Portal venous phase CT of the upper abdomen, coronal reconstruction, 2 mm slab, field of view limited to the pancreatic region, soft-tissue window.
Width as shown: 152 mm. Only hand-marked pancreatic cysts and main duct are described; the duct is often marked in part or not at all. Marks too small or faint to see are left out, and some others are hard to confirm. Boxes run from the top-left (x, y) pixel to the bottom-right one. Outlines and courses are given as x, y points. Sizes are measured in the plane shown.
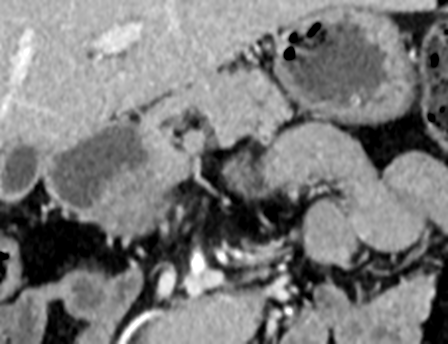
This plane does not pass through a cyst. The main pancreatic duct meets this plane in two places, about 3 mm in diameter. First duct segment: (164, 124). Second duct segment: (259, 103).